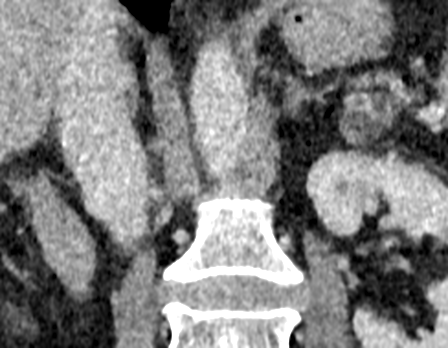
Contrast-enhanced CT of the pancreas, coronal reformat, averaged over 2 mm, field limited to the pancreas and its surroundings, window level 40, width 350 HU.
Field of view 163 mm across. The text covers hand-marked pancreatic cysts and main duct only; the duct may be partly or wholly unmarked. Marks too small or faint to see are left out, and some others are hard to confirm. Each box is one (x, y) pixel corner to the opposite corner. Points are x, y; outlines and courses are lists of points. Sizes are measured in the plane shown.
{"cysts": "Pancreatic cystic lesion, about 16 x 7 mm in this plane.", "measurements": "It measures about 15 HU.", "position": "Cyst: (341, 111) to (384, 131).", "impression": "16 mm cystic lesion in the pancreas."}